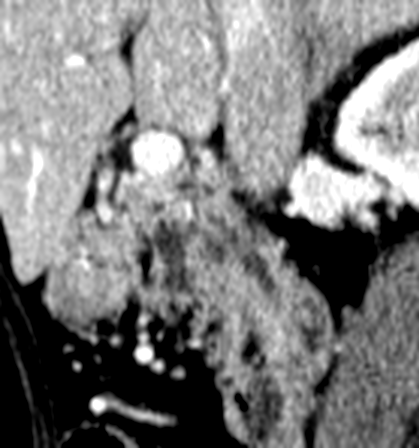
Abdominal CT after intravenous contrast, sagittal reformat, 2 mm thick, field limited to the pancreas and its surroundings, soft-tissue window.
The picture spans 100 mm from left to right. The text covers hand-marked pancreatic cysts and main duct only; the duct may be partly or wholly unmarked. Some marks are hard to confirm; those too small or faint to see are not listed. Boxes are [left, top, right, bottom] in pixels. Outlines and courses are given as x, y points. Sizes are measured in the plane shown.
A single pancreatic lesion appears as two separate cystic areas that join on other planes. They are listed from left to right, the upper first where one lies above another. The first measures about 8 by 5 mm. The second measures about 4 mm. First part at [157, 232, 178, 263]. Second part at (174, 280).